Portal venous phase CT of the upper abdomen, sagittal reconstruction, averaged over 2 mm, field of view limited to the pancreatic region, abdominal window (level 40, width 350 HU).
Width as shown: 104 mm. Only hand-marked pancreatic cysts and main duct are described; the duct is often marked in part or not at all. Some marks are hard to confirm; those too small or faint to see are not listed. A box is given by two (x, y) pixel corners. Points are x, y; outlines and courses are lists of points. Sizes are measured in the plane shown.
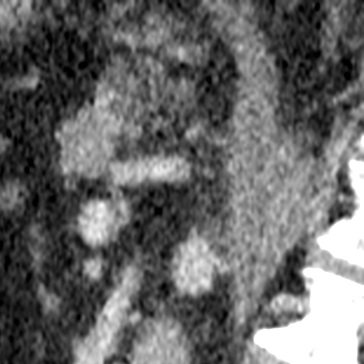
{"cysts": "A cystic lesion is seen in the pancreas; it measures about 21 x 17 mm here.", "measurements": "Its attenuation is about 10 HU.", "position": "The edge of the cyst runs through (133, 51) (139, 53) (150, 63) (156, 65) (166, 77) (166, 83) (163, 89) (154, 93) (145, 105) (148, 116) (137, 122) (128, 121) (122, 115) (111, 110) (111, 103) (115, 96) (112, 87) (103, 76) (103, 72) (107, 66) (123, 54).", "impression": "Cystic lesion in the pancreas."}